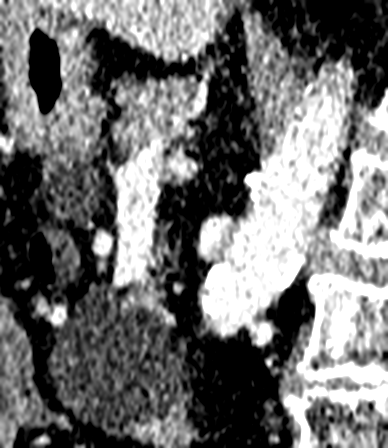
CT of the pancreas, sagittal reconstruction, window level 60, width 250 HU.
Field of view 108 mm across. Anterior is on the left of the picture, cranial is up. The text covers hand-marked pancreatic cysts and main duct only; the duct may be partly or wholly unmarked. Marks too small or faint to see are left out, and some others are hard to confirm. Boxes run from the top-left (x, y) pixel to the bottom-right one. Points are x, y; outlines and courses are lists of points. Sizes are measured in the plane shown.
Findings: This plane shows a cystic lesion in the pancreas, about 44 by 36 mm. Its attenuation is about 5 HU. Cyst: (46, 284) to (194, 429).
Conclusion: 44 mm cystic lesion in the pancreas.